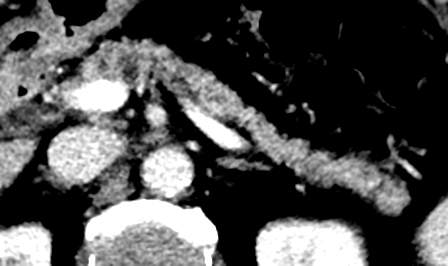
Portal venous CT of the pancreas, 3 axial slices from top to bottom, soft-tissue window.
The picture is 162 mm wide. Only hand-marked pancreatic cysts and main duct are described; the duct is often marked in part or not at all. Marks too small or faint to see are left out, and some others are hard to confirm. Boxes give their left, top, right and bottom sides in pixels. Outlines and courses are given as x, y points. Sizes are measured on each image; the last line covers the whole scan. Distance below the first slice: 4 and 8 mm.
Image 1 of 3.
Pancreatic cystic lesion, about 10 x 6 mm in this plane. It comes within 1 mm of the main duct here. The main duct is cut in two separate segments on this slice, about 2 mm in caliber. Cyst at left=122, top=56, right=137, bottom=82. First duct segment: (139, 56). Second duct segment: (152, 59).
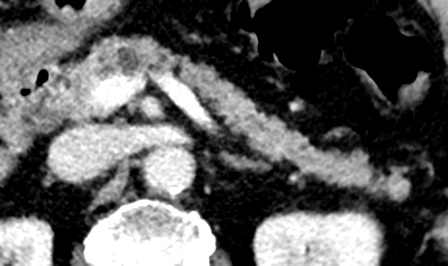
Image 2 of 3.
This slice shows a cystic lesion in the pancreas, about 11 x 7 mm. The main pancreatic duct meets this plane in two places, about 3 mm in diameter. Position of the cyst: left=117, top=47, right=139, bottom=75. Position of the first duct segment: (107, 68). Second duct segment at (259, 124).
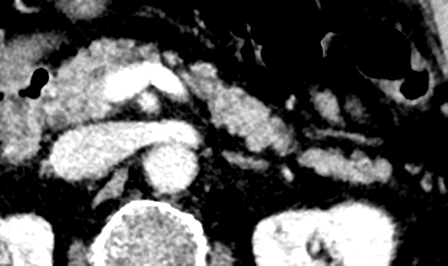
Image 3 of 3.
Pancreatic cystic lesion, about 7 by 4 mm in this plane. The main pancreatic duct is cut across, about 3 mm in caliber. Cyst: left=126, top=53, right=143, bottom=62. Main duct at (96, 72).
Impression: One cystic lesion in the pancreas, 15 mm. The main duct measures up to about 3 mm.